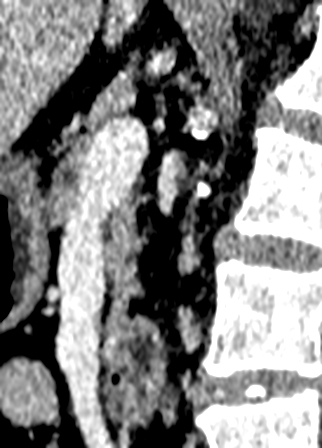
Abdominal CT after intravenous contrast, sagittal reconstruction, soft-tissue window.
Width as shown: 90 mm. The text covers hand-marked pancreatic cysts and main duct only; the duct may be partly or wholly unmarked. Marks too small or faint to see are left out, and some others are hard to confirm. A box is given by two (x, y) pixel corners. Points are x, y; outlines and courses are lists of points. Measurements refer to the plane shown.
{"cysts": "This plane does not pass through a cyst.", "main duct": "The main duct crosses this plane, about 4 mm in caliber.", "position": "Position of the main duct: (68, 175).", "impression": "Main pancreatic duct up to about 4 mm in this view."}